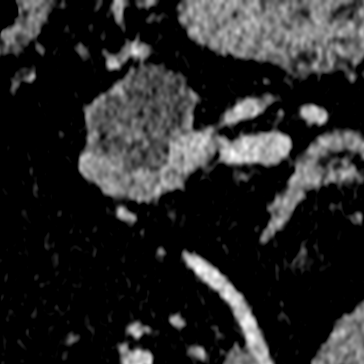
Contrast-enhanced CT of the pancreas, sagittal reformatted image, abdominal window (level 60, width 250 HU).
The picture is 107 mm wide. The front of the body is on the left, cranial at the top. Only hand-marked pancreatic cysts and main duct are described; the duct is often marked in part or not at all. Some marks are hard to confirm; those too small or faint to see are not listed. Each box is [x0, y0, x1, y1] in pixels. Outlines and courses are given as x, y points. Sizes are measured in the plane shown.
There is a pancreatic cyst, measuring about 33 by 26 mm on this plane. Its attenuation is about 15 HU. Cyst: [93, 64, 193, 172].